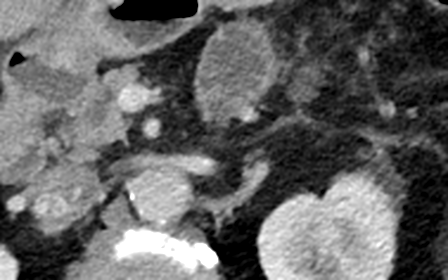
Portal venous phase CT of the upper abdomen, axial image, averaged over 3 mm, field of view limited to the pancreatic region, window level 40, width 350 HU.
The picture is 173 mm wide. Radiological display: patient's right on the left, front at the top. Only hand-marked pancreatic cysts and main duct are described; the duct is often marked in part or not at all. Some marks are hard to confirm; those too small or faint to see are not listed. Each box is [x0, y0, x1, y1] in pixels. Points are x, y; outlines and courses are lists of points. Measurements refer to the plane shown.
Findings: No pancreatic cyst is seen on this slice. The main duct crosses this plane, about 8 mm in caliber. Main duct at (96, 113).
Summary: Main duct up to about 8 mm wide where seen.